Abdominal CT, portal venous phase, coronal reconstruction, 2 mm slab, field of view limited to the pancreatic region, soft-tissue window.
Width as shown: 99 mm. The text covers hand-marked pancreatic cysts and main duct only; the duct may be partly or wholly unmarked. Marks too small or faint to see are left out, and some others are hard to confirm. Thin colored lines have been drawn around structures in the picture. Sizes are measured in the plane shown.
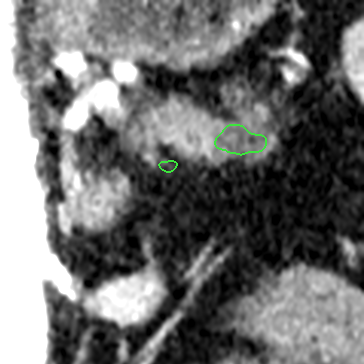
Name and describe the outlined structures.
The structures outlined in green are cystic lesions of the pancreas. Two pancreatic cystic lesions are seen on this plane. They are listed from left to right on the picture. The first is about 4 mm. The second measures about 13 x 8 mm.